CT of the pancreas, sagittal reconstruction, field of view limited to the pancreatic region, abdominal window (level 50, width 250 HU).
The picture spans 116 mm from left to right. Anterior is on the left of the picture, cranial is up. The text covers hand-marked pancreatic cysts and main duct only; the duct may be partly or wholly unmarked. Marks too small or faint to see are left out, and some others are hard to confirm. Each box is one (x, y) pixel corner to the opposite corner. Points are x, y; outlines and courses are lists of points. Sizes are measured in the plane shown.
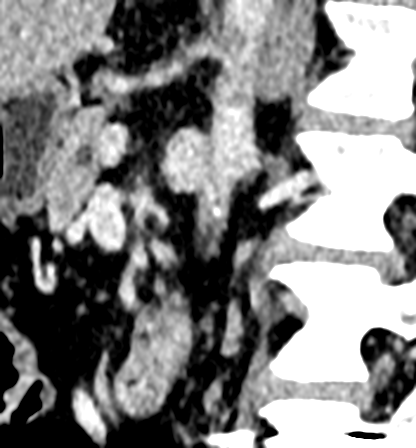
This plane does not pass through a cyst. The main duct crosses this plane, about 5 mm in diameter. Position of the main duct: (84, 156).